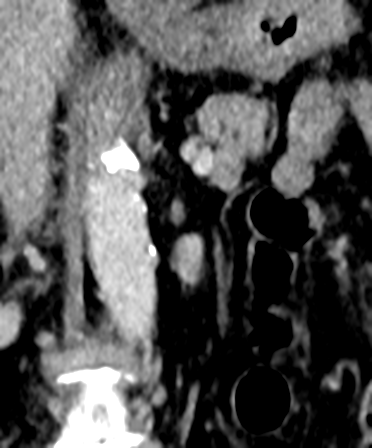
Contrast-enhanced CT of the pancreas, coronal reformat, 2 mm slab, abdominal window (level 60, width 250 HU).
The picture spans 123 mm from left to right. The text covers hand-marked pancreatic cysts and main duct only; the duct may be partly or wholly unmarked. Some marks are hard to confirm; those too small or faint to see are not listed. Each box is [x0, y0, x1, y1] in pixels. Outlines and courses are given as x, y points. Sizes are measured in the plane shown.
Description: This plane does not pass through a cyst. The main duct crosses this plane, about 3 mm in caliber. Position of the main duct: (235, 133).
Summary: Main duct up to about 3 mm wide where seen.